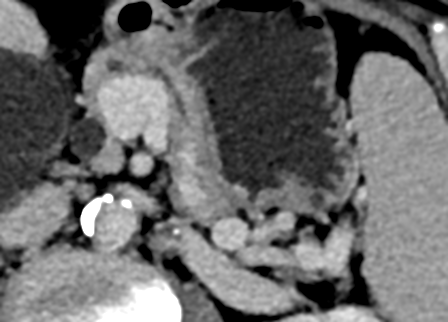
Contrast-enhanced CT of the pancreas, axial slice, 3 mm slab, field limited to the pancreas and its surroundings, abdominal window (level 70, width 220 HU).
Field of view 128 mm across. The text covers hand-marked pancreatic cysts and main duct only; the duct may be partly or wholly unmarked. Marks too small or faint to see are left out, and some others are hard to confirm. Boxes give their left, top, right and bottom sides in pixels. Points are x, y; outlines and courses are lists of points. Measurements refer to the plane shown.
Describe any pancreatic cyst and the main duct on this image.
No pancreatic cyst is seen on this slice. The main pancreatic duct meets this plane in two places, about 3 mm wide. First duct segment: (114, 65). The second duct segment runs through (155, 70) (174, 92) (181, 110).